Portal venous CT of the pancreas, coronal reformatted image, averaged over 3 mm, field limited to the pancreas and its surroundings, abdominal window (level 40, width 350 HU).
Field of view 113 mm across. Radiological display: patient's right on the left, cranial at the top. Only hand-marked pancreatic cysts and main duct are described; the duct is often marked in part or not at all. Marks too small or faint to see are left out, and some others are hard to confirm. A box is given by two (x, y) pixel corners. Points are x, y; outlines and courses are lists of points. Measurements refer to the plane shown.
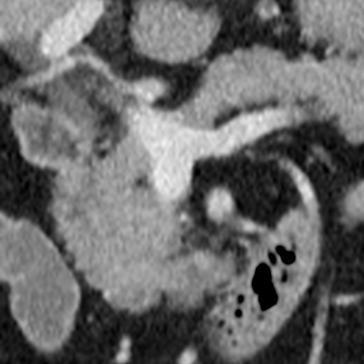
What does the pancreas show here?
This plane shows a cystic lesion in the pancreas, about 7 x 6 mm. Cyst at (131, 173)-(151, 192).